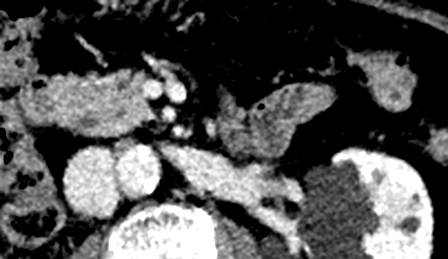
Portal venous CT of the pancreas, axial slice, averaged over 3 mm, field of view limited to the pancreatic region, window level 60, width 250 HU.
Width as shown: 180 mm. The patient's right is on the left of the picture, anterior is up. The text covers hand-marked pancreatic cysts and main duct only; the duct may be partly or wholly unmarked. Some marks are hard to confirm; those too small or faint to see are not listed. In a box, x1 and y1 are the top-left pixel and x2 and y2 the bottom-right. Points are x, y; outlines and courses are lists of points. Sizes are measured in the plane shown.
This slice does not pass through a cyst. The main duct crosses this plane, about 3 mm in caliber. Main duct: (120, 114).